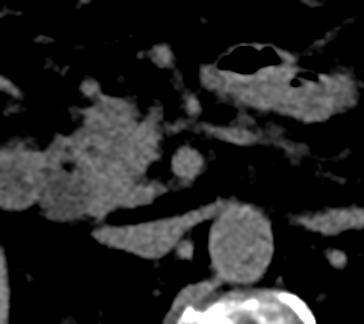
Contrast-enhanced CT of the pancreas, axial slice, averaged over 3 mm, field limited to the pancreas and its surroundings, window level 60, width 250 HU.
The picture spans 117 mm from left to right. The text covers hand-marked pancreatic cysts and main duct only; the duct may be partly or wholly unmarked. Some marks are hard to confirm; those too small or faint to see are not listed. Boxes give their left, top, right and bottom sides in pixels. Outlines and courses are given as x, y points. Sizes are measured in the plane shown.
- Cysts: This slice shows a cystic lesion in the pancreas, about 4 mm.
- Position: Cyst: (91, 150).
- Impression: Pancreatic cystic lesion.